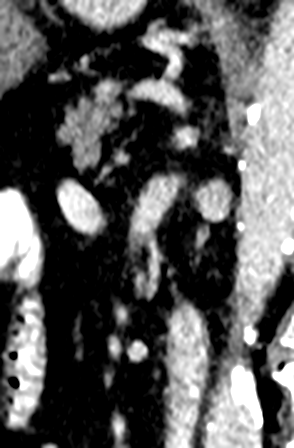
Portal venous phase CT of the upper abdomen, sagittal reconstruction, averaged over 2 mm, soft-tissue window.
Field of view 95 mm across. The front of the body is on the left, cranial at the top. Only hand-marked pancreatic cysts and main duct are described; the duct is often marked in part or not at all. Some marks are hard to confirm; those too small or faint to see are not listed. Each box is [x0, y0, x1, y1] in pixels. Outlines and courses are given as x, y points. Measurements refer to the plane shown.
This plane does not pass through a cyst. The main duct crosses this plane, about 2 mm in diameter. Position of the main duct: (82, 123).